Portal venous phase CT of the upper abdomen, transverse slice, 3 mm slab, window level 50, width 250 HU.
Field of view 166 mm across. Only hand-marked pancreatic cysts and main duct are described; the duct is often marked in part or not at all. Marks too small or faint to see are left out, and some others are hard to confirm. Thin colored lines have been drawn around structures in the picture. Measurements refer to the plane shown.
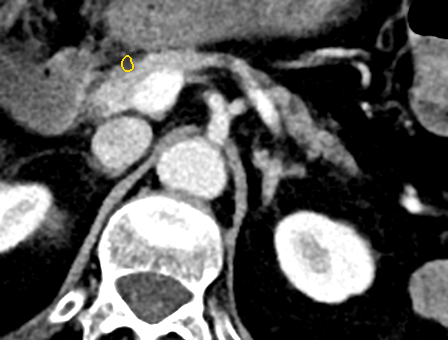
- Outlines: The yellow outline marks a pancreatic cyst.
- Cysts: Pancreatic cyst, about 5 mm in this plane.
- Impression: Cyst in the pancreas.